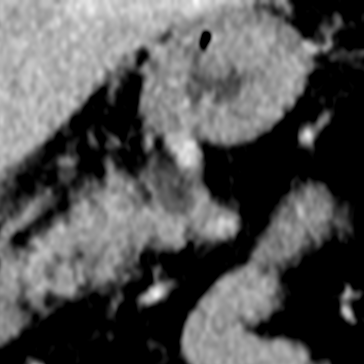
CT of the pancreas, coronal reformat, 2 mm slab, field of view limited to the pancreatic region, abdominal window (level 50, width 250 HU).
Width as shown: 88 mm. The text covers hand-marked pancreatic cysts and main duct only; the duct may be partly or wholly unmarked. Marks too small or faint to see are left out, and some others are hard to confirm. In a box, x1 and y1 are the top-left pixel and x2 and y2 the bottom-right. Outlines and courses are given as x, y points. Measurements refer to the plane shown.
There is a pancreatic cystic lesion, measuring about 12 x 9 mm on this plane. Its attenuation is about 5 HU. Position of the cyst: x1=153 y1=166 x2=192 y2=213.